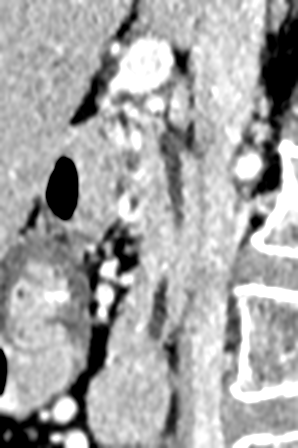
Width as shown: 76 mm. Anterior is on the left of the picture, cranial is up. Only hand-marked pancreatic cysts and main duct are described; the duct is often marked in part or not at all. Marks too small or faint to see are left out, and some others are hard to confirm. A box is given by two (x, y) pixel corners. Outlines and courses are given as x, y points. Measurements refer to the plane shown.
Portal venous phase CT of the upper abdomen, sagittal reformat, field limited to the pancreas and its surroundings, window level 60, width 250 HU.
Findings: This plane does not pass through a cyst. The main pancreatic duct runs in this plane for about 15 mm, about 4 mm wide. The main duct runs through (155, 334) (158, 313) (164, 282).
IMPRESSION: Main duct up to about 4 mm wide where seen.